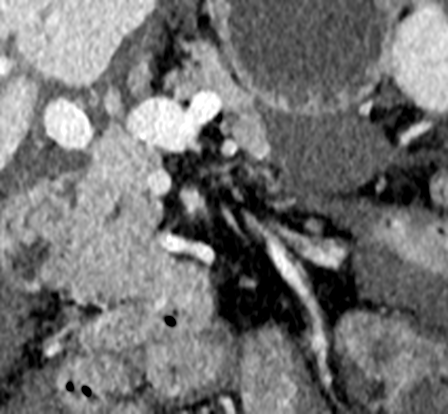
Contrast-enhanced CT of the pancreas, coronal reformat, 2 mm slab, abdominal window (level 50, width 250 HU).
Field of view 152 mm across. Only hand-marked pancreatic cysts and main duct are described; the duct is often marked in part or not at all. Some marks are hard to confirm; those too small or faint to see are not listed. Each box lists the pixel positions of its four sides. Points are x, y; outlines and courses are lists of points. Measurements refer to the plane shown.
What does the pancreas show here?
This plane shows a cyst in the pancreas, about 5 mm. The main duct is cut in two separate segments on this plane, about 3 mm in diameter. Position of the cyst: left=226, top=112, right=237, bottom=126. The first duct segment runs through (110, 218) (118, 204). Second duct segment: (242, 109).